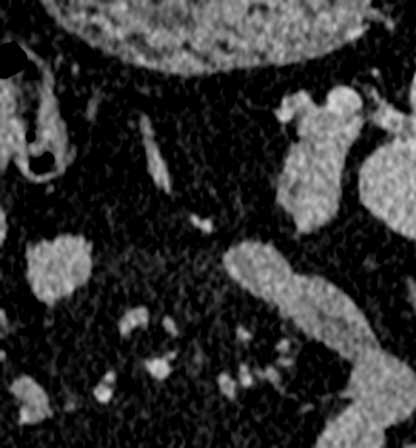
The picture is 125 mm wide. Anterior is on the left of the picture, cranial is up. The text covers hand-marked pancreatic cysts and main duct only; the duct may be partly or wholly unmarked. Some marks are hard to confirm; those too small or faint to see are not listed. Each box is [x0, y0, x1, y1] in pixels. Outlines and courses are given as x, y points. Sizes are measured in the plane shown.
Abdominal CT, portal venous phase, sagittal reconstruction, field limited to the pancreas and its surroundings, soft-tissue window.
Findings: This plane shows a cystic lesion in the pancreas, about 7 by 3 mm. Position of the cyst: [288, 180, 299, 200].
Conclusion: 7 mm cystic lesion in the pancreas.